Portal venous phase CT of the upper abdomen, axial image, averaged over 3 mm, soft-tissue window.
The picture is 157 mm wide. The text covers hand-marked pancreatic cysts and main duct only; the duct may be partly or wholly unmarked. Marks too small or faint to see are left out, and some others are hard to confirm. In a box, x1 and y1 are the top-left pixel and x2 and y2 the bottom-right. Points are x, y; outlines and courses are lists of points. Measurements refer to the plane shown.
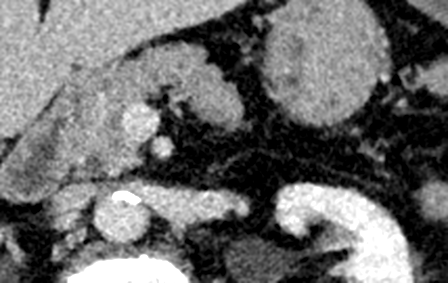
The main pancreatic duct meets this plane in two places, about 4 mm in diameter. Position of the first duct segment: (112, 123). Position of the second duct segment: (115, 141).